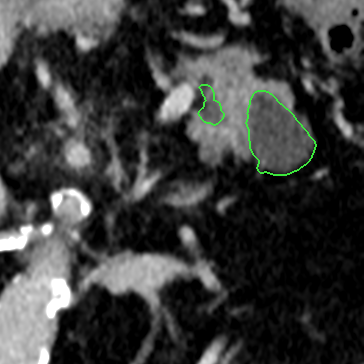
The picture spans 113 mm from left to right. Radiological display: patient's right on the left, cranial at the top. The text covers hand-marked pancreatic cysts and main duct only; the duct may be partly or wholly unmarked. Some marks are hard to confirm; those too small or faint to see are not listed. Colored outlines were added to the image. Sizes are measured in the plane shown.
Portal venous phase CT of the upper abdomen, coronal reconstruction, 3 mm thick, field of view limited to the pancreatic region, soft-tissue window.
Findings: The green outlines mark pancreatic cysts. This plane shows two cystic lesions in the pancreas. They are listed from left to right on the picture. The first is about 13 by 7 mm. The second is about 27 x 19 mm. The attenuation of the second is about 0 HU.
Impression: Two cystic lesions of the pancreas on this image.